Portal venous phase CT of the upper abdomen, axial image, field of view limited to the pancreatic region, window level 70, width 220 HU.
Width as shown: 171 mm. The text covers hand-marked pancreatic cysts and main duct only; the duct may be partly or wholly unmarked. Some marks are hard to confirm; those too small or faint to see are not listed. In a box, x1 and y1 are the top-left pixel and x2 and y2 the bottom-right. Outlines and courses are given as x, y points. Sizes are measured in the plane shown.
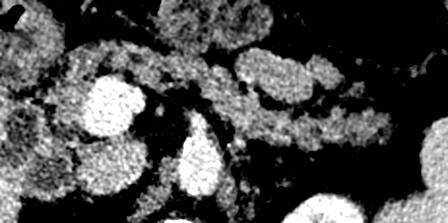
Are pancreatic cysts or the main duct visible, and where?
This slice shows a cystic lesion in the pancreas, about 5 mm. Cyst: (315, 131).